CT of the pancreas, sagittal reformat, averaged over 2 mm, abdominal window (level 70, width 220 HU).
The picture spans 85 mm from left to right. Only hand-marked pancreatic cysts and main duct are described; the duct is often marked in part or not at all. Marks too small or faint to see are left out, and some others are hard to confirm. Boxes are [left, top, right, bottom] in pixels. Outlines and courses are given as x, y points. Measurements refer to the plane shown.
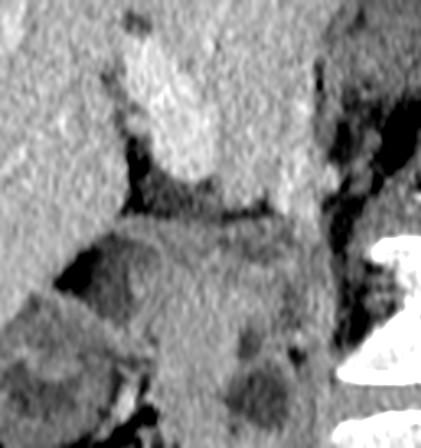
Description: A cyst is seen in the pancreas; it measures about 15 by 13 mm here. Its attenuation is about 20 HU. Outline of the cyst: 265,364 280,370 288,394 287,415 283,424 267,432 252,424 236,425 230,422 225,407 229,385 245,373.
Impression: Pancreatic cyst.